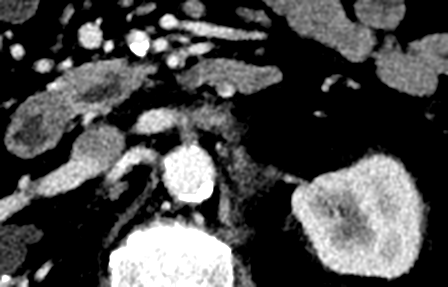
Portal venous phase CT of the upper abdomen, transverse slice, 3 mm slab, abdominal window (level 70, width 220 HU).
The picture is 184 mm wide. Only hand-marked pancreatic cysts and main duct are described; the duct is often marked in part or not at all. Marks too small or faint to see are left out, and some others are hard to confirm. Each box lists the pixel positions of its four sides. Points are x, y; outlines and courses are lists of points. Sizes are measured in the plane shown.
{"cysts": "There is a pancreatic cyst, measuring about 21 x 10 mm on this slice.", "measurements": "Its attenuation is about 10 HU.", "position": "The edge of the cyst runs through (109, 72) (118, 74) (121, 77) (119, 81) (122, 88) (118, 96) (105, 98) (98, 102) (88, 102) (77, 99) (77, 97) (82, 92) (91, 86) (109, 82) (112, 79) (107, 77) (107, 74).", "impression": "Pancreatic cyst, up to 21 mm."}